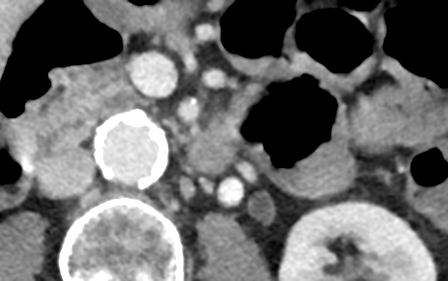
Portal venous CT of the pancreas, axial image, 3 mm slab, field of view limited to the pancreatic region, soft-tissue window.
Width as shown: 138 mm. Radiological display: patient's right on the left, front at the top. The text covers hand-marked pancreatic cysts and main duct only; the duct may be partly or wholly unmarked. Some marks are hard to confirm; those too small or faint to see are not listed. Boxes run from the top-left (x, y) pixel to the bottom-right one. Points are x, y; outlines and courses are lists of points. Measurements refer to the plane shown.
Findings: Pancreatic cyst, about 5 mm in this plane. Position of the cyst: (110, 96) to (125, 107).
Summary: Pancreatic cyst.